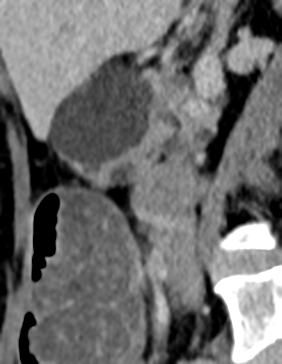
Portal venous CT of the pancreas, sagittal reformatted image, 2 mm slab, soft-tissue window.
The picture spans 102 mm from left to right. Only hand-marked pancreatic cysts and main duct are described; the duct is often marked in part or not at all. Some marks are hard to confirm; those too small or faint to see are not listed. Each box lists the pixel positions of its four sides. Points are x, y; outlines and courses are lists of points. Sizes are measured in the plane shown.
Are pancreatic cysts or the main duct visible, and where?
There are four pancreatic cystic lesions in view. From left to right on the picture: The first is about 4.2 x 3.1 cm. The second is about 8 x 4 mm. The third measures about 6 x 4 mm. The fourth is about 7 by 3 mm. The first measures about 10 HU. The distance from the fourth to the main pancreatic duct is about 13 mm. The main duct crosses this plane, about 4 mm wide. First cyst at left=48, top=59, right=151, bottom=166. Second cyst at left=113, top=166, right=133, bottom=177. Third cyst at left=196, top=130, right=212, bottom=140. Position of the fourth cyst: left=208, top=96, right=227, bottom=102. Position of the main duct: (176, 123).